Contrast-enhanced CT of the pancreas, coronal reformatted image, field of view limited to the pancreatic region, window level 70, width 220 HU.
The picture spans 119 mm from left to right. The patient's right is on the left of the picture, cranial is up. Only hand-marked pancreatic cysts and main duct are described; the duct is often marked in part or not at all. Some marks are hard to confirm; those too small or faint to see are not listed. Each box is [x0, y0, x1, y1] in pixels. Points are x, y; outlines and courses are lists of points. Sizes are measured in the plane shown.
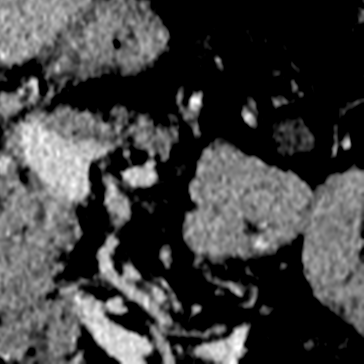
- Cysts: There are two pancreatic cystic lesions in view. They are listed from left to right on the picture. The first measures about 5 mm. The second is about 15 by 10 mm.
- Position: First cyst: (24, 229). Outline of the second cyst: 283,125 299,125 310,130 316,139 312,149 309,152 300,152 291,155 283,155 277,152 275,149 276,145 273,133 279,126.
- Impression: Two cystic lesions of the pancreas on this image.